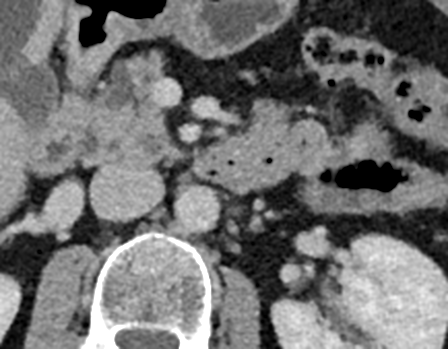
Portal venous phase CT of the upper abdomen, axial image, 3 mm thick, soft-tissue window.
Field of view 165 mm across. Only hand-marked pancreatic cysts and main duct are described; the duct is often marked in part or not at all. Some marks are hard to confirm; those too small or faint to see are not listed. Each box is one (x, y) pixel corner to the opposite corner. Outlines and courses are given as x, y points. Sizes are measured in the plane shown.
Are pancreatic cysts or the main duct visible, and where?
Two pancreatic cystic lesions are seen on this slice. From left to right on the picture: The first measures about 19 x 10 mm. The second is about 8 by 5 mm. The first measures about 10 HU. The edge of the first cyst runs through 118,60 122,60 125,62 135,88 128,99 121,106 118,108 110,109 106,105 106,99 114,86 111,80 111,73 115,62. Second cyst: (142, 134) to (161, 152).